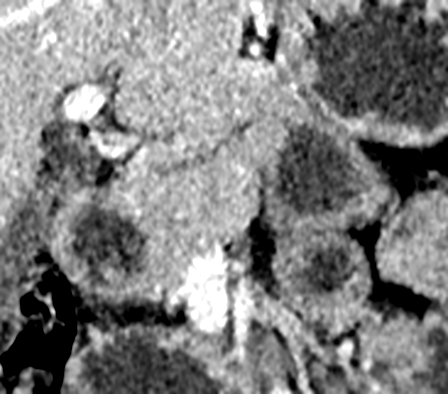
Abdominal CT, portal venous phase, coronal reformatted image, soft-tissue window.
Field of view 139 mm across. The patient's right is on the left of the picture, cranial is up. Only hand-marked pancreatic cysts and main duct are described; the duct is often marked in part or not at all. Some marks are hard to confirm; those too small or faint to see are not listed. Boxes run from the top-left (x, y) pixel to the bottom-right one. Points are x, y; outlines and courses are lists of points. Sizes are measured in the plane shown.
- Cysts: No pancreatic cyst is seen on this plane.
- Main duct: The main duct is cut in four separate segments on this plane, about 3 mm wide.
- Position: Position of the first duct segment: (163, 174). Course of the second duct segment: 177,167 202,159. Position of the third duct segment: (224, 141). Course of the fourth duct segment: 234,131 256,120.
- Impression: Main duct up to about 3 mm wide where seen.